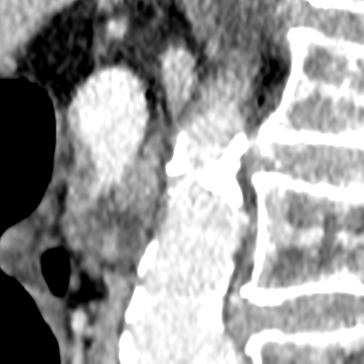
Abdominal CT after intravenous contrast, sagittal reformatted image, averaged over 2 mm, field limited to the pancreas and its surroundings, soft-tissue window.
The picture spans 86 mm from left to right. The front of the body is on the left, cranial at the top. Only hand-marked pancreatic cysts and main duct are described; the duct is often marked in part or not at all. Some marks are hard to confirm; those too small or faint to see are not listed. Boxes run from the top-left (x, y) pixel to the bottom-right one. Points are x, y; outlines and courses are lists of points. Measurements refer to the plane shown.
Pancreatic cyst, about 11 by 7 mm in this plane. Its attenuation is about 30 HU. Cyst: (118, 211) to (145, 253).